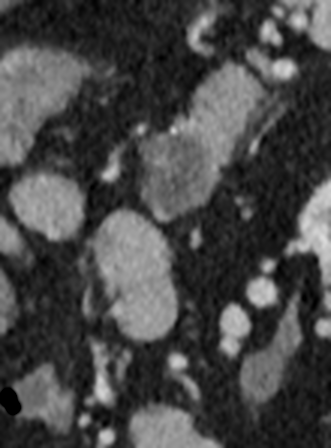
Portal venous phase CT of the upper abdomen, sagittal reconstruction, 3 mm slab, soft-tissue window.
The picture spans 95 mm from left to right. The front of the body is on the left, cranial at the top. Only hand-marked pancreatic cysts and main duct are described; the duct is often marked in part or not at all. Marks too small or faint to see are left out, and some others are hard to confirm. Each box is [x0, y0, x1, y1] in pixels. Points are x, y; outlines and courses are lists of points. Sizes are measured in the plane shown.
This plane shows a cyst in the pancreas, about 24 by 17 mm. Its attenuation is about 5 HU. Cyst: [142, 136, 207, 212].